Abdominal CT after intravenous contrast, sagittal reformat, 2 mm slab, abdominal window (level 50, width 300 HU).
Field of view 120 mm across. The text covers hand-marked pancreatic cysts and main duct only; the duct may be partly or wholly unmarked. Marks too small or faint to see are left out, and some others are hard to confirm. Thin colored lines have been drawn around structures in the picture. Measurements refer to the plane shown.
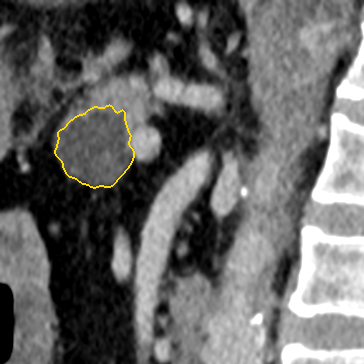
The yellow outline marks a pancreatic cyst. Pancreatic cystic lesion, about 28 x 25 mm in this plane. Its attenuation is about 5 HU.